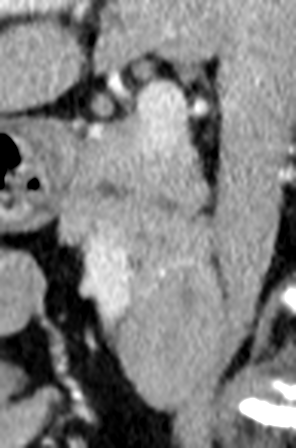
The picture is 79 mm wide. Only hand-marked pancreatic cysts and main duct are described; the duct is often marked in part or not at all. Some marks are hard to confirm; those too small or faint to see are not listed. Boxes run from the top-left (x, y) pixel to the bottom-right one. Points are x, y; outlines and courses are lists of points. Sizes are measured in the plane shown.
Abdominal CT, portal venous phase, sagittal reformatted image, 2 mm slab, soft-tissue window.
On this image: This plane does not pass through a cyst. The main duct crosses this plane, about 3 mm in caliber. Main duct: (105, 188).
Conclusion: Main pancreatic duct up to about 3 mm in this view.